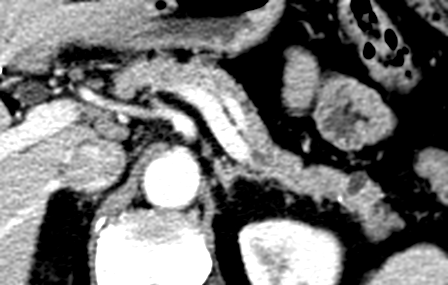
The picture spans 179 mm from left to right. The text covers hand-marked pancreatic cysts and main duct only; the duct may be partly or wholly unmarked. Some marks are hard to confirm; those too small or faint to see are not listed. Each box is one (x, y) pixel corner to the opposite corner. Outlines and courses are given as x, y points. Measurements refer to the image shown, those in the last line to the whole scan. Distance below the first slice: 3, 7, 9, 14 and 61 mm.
Abdominal CT after intravenous contrast, series of 6 axial images, cranial to caudal, soft-tissue window.
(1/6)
This slice shows a cyst in the pancreas, about 11 x 6 mm. The main pancreatic duct is cut across, about 2 mm in caliber. Outline of the cyst: 358,171 365,173 367,177 366,182 355,193 349,193 348,187 350,178 354,173. Position of the main duct: (201, 75).
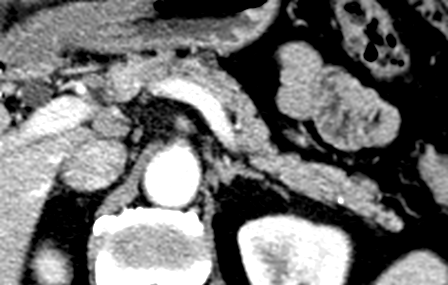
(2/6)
There are three pancreatic cysts in view. They are listed from left to right on the picture. The first is about 4 mm. The second measures about 6 by 5 mm. The third is about 5 mm. The main duct crosses this plane, about 2 mm wide. First cyst at (174, 60). Second cyst at (199, 52) to (211, 66). Third cyst at (352, 174) to (362, 183). Main duct: (217, 81).
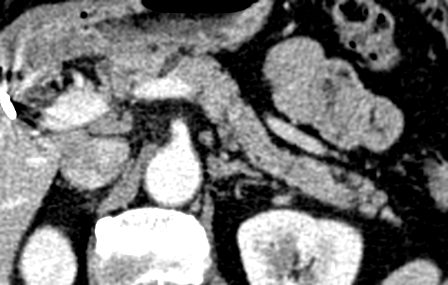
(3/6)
A cyst is seen in the pancreas; it measures about 9 x 6 mm here. The main duct is cut in two separate segments on this slice, about 3 mm in diameter. The edge of the cyst runs through 175,52 180,57 179,61 175,67 170,71 166,72 164,70 165,57. First duct segment: (130, 72). Second duct segment: (232, 100).
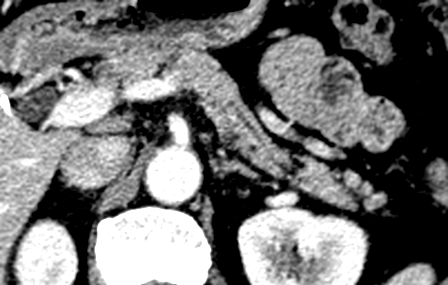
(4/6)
Two pancreatic cysts are seen on this slice. They are listed from left to right on the picture. The first measures about 4 mm. The second measures about 3 mm. The main duct is cut in two separate segments on this slice, about 3 mm in caliber. First cyst: (172, 59). Second cyst at (252, 147). First duct segment: (109, 74). Course of the second duct segment: 231,104 245,121 258,138.
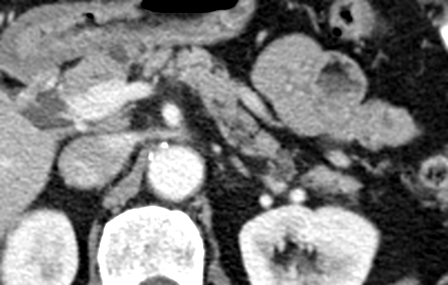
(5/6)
This slice shows a cyst in the pancreas, about 8 x 6 mm. The main duct crosses this plane, about 2 mm in diameter. Cyst: (109, 45) to (126, 61). Main duct at (95, 75).
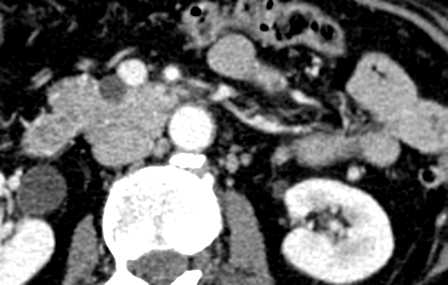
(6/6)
There is a pancreatic cyst, measuring about 1.2 x 1.1 cm on this slice. Its attenuation is about 10 HU. Outline of the cyst: 105,76 116,76 120,78 125,84 126,90 121,101 117,103 111,103 106,101 101,95 99,91 99,83 101,79.
Conclusion: Six pancreatic cysts; the largest measures up to 15 mm. Main pancreatic duct up to about 3 mm.